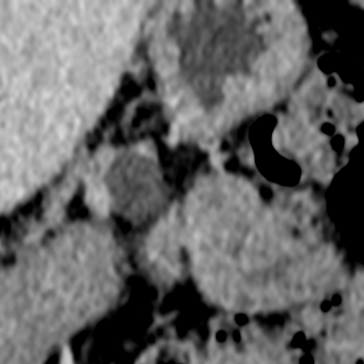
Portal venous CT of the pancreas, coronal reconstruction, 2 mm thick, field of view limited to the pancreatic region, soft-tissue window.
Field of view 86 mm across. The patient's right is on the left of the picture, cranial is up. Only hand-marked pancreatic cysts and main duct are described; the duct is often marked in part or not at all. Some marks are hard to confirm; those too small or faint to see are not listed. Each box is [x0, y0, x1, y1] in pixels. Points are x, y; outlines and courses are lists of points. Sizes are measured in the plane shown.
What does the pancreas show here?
This plane shows a cyst in the pancreas, about 18 x 14 mm. Its attenuation is about 10 HU. Outline of the cyst: 122,151 128,151 136,156 154,161 160,169 166,189 166,205 136,223 127,218 122,206 112,196 105,180 112,161.